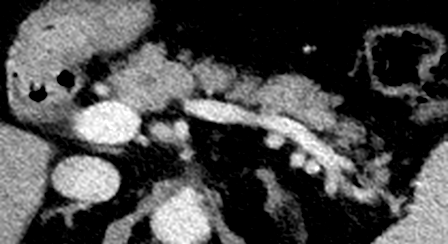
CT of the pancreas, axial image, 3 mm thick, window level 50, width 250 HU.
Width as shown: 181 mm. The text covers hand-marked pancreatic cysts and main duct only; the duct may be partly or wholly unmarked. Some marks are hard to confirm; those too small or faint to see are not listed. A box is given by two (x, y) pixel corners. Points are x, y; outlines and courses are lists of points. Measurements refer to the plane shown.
No pancreatic cyst is seen on this slice. The main pancreatic duct is cut across, about 3 mm wide. Position of the main duct: (149, 79).